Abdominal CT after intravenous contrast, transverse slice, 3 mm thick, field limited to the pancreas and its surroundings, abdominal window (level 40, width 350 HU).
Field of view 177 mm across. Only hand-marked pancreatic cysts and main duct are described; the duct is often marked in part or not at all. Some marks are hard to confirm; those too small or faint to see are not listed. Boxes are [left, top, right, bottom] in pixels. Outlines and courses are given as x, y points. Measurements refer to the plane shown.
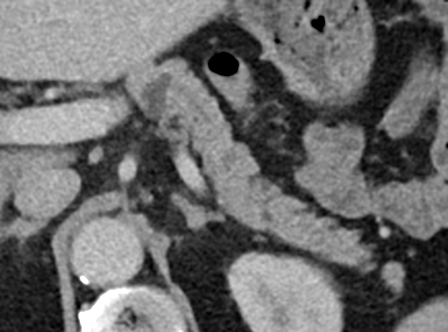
Pancreatic cyst, about 20 x 11 mm in this plane. It measures about 5 HU. The main pancreatic duct meets this plane in two places, about 3 mm in caliber. Outline of the cyst: 163,73 168,73 171,77 169,85 164,92 166,98 166,106 161,118 159,120 154,120 145,115 145,110 148,104 142,98 141,94 147,83 156,79. First duct segment: (180, 90). Course of the second duct segment: 189,98 208,120.